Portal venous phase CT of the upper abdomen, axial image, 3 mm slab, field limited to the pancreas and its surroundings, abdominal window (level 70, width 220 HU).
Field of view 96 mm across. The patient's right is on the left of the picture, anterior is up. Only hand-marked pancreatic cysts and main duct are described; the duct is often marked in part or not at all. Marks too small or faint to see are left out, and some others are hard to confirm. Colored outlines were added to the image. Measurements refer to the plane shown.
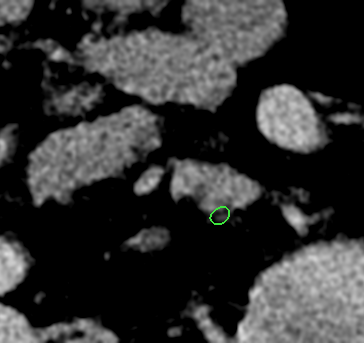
- Outlines: The structure outlined in green is a cystic lesion of the pancreas.
- Cysts: There is a pancreatic cyst, measuring about 5 mm on this slice.
- Impression: Cyst in the pancreas.